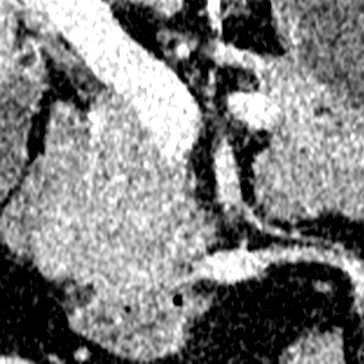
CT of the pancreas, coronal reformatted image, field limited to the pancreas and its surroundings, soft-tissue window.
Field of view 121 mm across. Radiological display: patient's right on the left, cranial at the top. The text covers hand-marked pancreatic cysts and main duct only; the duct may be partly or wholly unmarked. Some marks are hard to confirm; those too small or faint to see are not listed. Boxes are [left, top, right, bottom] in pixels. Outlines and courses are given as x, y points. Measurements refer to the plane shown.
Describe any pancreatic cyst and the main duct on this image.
This plane shows a cystic lesion in the pancreas, about 6 by 3 mm. Cyst: [78, 286, 93, 294].